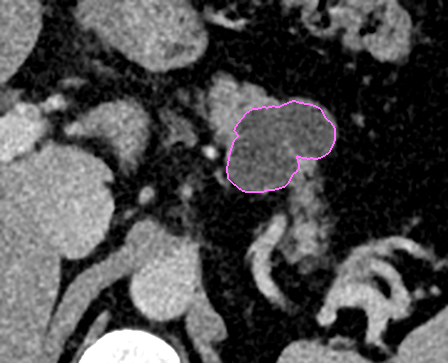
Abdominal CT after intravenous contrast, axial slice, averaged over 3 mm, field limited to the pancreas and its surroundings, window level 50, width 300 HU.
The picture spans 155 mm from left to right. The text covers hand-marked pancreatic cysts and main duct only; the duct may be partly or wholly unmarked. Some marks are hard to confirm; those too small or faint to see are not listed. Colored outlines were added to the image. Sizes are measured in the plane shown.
- Outlines: The pink outline marks a pancreatic cyst.
- Cysts: This slice shows a cystic lesion in the pancreas, about 40 by 28 mm.
- Measurements: Its attenuation is about 10 HU.
- Impression: 40 mm cystic lesion in the pancreas.